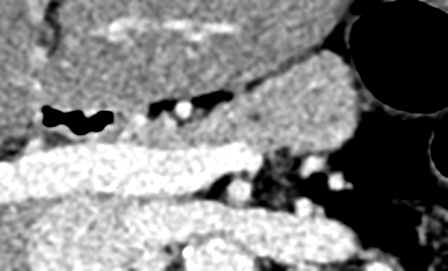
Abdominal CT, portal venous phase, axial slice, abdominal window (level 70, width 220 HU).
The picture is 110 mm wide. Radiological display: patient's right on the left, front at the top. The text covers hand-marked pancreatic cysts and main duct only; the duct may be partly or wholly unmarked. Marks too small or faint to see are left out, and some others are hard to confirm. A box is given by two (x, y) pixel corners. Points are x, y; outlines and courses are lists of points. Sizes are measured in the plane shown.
On this image: This slice does not pass through a cyst. The main duct crosses this plane, about 2 mm wide. Position of the main duct: (255, 116).
Conclusion: Main pancreatic duct up to about 2 mm in this view.